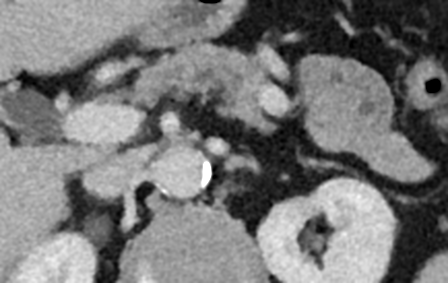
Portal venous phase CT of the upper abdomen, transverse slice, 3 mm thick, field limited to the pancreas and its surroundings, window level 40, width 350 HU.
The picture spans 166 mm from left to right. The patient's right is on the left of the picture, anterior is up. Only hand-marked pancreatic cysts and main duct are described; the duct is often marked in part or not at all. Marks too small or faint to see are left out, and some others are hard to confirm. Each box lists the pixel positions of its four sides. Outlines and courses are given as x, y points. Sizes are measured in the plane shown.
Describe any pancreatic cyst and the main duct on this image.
The main pancreatic duct meets this plane in two places, about 3 mm in diameter. First duct segment at (179, 67). Position of the second duct segment: (237, 76).